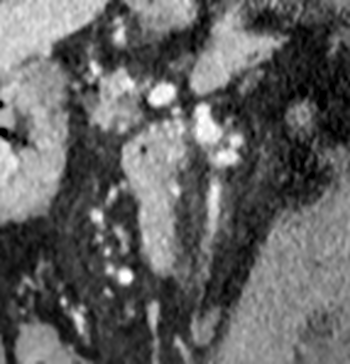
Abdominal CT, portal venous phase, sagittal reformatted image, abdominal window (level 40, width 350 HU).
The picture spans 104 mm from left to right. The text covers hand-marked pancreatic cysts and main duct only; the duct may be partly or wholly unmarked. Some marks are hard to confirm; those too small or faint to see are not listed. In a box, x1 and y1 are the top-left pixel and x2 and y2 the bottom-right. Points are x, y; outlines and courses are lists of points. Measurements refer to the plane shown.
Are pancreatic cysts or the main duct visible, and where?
This plane shows two cysts in the pancreas. From left to right on the picture: The first is about 6 by 5 mm. The second is about 4 mm. First cyst at x1=80 y1=94 x2=100 y2=109. Second cyst at (125, 97).